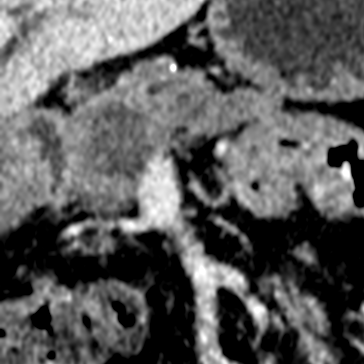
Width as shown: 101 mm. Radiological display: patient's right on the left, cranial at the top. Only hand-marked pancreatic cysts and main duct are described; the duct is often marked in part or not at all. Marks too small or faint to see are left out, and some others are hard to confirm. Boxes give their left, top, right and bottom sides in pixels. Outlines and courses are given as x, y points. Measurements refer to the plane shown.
Portal venous phase CT of the upper abdomen, coronal reformatted image, 3 mm slab, soft-tissue window.
Pancreatic cystic lesion, about 23 by 21 mm in this plane. It measures about 35 HU, against about 70 HU in the tissue around it. Cyst: left=86, top=101, right=151, bottom=174.